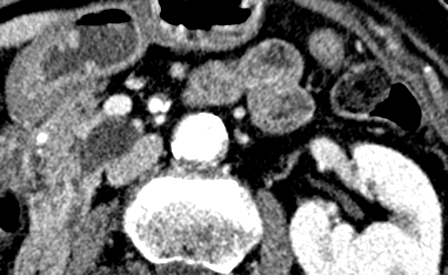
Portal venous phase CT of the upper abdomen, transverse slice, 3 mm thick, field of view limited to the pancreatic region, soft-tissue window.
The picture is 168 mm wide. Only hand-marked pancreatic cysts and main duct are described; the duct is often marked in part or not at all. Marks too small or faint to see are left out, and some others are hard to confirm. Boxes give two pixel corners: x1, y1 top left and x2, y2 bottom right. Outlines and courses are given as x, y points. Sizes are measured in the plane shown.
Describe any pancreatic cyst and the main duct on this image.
A cyst is seen in the pancreas; it measures about 24 x 15 mm here. Its attenuation is about 10 HU. The main pancreatic duct is cut across, about 4 mm wide. The edge of the cyst runs through 107,119 114,119 126,122 134,126 137,130 137,138 125,154 107,160 97,168 89,170 83,164 79,149 87,141 92,129. Main duct at (75, 183).